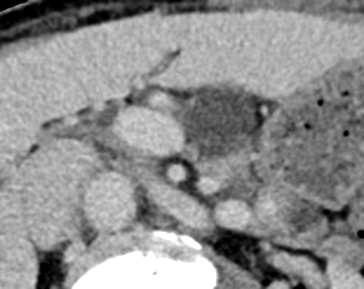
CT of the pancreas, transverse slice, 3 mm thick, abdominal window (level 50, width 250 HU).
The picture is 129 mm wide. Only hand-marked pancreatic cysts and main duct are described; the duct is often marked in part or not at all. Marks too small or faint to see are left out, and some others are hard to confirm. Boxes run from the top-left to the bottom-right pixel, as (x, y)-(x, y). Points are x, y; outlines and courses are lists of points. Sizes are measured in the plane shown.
Two pancreatic cysts are seen on this slice. From left to right on the picture: The first measures about 28 by 24 mm. The second measures about 11 by 8 mm. The attenuation of the second is about 5 HU. Position of the first cyst: (185, 84)-(256, 157). Position of the second cyst: (288, 206)-(317, 231).